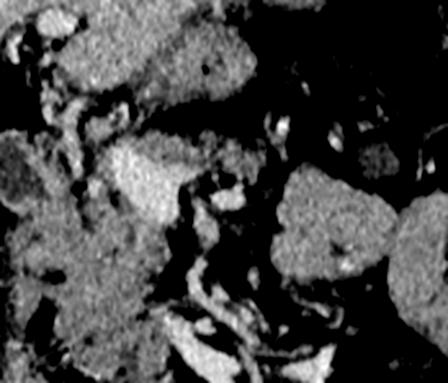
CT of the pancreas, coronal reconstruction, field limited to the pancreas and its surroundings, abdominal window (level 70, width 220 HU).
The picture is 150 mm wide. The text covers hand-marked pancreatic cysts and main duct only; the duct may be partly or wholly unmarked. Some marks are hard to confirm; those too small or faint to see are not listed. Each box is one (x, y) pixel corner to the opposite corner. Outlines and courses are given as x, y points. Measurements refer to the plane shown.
{"cysts": "Two pancreatic cysts are seen on this plane. They are listed from left to right on the picture. The first is about 5 mm. The second is about 14 x 10 mm.", "position": "First cyst: (113, 247) to (117, 261). Outline of the second cyst: 370,149 388,150 395,154 401,163 397,173 393,176 381,176 375,179 370,179 363,176 361,174 359,156 365,150.", "impression": "Two pancreatic cysts in this view."}